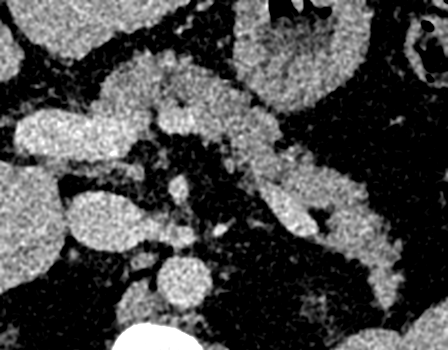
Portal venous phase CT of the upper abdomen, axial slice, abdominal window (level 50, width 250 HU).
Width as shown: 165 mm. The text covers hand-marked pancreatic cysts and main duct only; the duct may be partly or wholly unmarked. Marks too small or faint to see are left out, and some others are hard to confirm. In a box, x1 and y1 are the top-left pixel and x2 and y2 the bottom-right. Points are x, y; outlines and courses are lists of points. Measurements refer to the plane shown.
- Cysts: Pancreatic cyst, about 4 mm in this plane.
- Position: Cyst at (166, 78).
- Impression: Cyst in the pancreas.